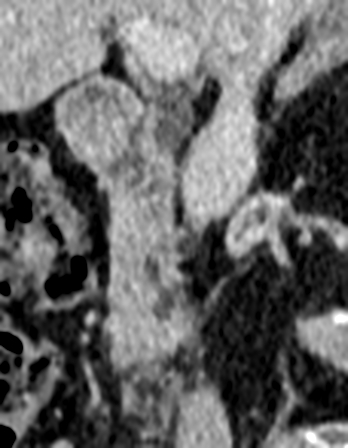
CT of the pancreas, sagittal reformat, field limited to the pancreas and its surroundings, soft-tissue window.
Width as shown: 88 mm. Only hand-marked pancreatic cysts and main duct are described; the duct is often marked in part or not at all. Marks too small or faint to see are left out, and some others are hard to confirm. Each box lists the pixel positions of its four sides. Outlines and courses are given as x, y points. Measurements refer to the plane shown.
This plane does not pass through a cyst. The main duct crosses this plane, about 3 mm wide. Main duct: (161, 309).